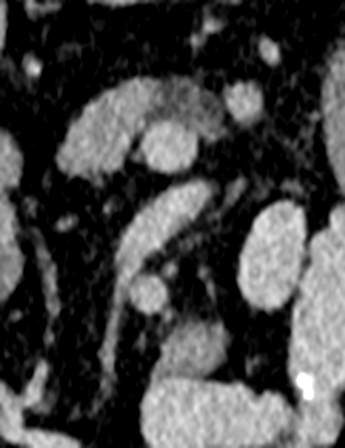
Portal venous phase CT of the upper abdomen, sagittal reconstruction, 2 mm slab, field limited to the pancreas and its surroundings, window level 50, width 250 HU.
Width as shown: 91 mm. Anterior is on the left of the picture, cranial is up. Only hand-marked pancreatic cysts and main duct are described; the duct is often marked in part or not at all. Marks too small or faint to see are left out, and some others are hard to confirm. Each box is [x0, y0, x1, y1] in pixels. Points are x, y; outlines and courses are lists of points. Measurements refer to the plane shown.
FINDINGS: One pancreatic cystic lesion appears as two separate parts on this plane. They are listed from left to right on the picture. The first measures about 15 x 9 mm. The second is about 8 x 6 mm. First part: [153, 75, 199, 122]. Position of the second part: [203, 118, 227, 140].
IMPRESSION: Cystic lesion in the pancreas.